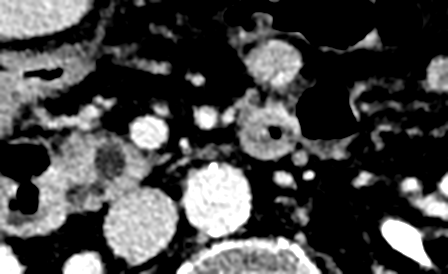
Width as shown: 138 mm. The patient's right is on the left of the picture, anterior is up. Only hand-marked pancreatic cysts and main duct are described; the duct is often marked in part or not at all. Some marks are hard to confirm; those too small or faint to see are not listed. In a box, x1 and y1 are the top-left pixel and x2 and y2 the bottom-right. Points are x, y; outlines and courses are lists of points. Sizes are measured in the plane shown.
Portal venous CT of the pancreas, transverse slice, window level 70, width 220 HU.
A cyst is seen in the pancreas; it measures about 12 by 10 mm here. Its attenuation is about 5 HU; the surrounding tissue measures about 95 HU. Outline of the cyst: 108,143 115,144 119,147 124,160 124,166 120,175 113,179 105,180 100,177 94,166 94,159 98,148.